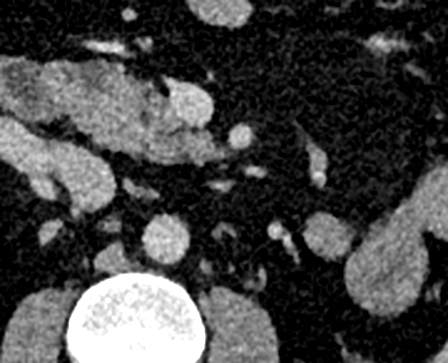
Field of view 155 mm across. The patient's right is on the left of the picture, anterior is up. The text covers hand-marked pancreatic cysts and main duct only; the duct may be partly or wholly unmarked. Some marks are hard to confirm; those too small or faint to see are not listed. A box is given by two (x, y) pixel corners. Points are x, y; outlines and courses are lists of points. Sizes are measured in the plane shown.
Contrast-enhanced CT of the pancreas, transverse slice, field of view limited to the pancreatic region, soft-tissue window.
Description: This slice shows a cystic lesion in the pancreas, about 12 by 8 mm. Its attenuation is about 15 HU. Position of the cyst: (80, 63)-(104, 91).
IMPRESSION: Pancreatic cystic lesion, up to 12 mm.